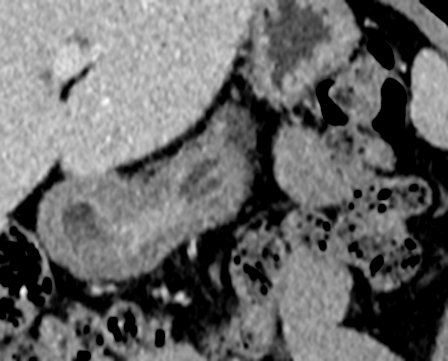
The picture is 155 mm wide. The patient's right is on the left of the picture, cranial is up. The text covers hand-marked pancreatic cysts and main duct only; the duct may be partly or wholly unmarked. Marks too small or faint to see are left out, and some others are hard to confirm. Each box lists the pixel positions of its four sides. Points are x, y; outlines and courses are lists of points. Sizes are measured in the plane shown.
Portal venous phase CT of the upper abdomen, coronal reconstruction, 2 mm slab, field of view limited to the pancreatic region, soft-tissue window.
A cyst is seen in the pancreas; it measures about 15 x 9 mm here. It measures about 5 HU. Outline of the cyst: (230, 106) (244, 109) (249, 112) (256, 128) (255, 137) (249, 144) (243, 142) (239, 137) (230, 133) (227, 127) (227, 109).